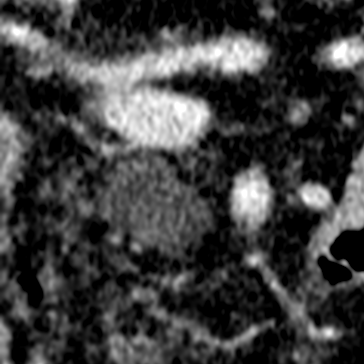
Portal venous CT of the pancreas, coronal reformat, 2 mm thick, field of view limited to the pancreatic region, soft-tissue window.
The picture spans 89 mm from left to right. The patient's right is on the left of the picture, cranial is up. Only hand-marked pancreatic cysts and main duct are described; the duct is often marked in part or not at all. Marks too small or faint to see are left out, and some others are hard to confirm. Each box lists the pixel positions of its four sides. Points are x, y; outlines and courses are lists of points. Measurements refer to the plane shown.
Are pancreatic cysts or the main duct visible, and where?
A cyst is seen in the pancreas; it measures about 2.9 x 1.8 cm here. It measures about 0 HU. Cyst at left=98, top=168, right=211, bottom=253.